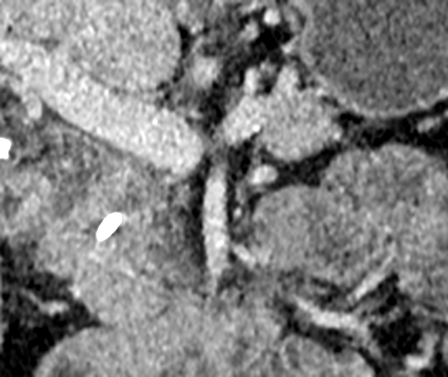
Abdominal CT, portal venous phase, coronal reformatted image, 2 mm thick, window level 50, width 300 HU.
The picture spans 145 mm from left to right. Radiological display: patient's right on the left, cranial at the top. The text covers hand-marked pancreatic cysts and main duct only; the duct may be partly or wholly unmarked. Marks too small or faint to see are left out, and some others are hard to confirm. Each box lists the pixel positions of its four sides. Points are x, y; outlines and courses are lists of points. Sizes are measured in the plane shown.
There is a pancreatic cystic lesion, measuring about 7 by 3 mm on this plane. Cyst: left=153, top=217, right=171, bottom=233.